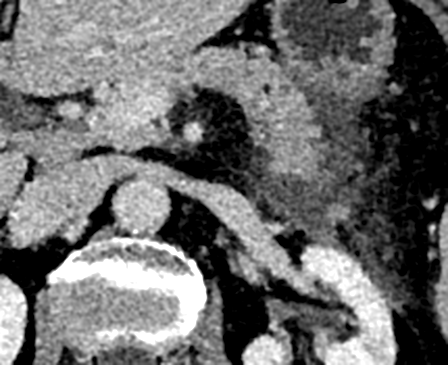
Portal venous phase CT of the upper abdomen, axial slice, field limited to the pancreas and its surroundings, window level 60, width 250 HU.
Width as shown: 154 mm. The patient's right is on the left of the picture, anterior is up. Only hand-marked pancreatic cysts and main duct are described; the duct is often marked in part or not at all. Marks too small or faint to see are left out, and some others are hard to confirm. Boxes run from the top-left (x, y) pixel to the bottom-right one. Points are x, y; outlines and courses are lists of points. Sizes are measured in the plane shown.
Findings: Pancreatic cystic lesion, about 4 mm in this plane. The main duct crosses this plane, about 3 mm in caliber. Position of the cyst: (266, 88). Main duct at (177, 70).
IMPRESSION: 4 mm cystic lesion in the pancreas. Main pancreatic duct up to about 3 mm in this view.